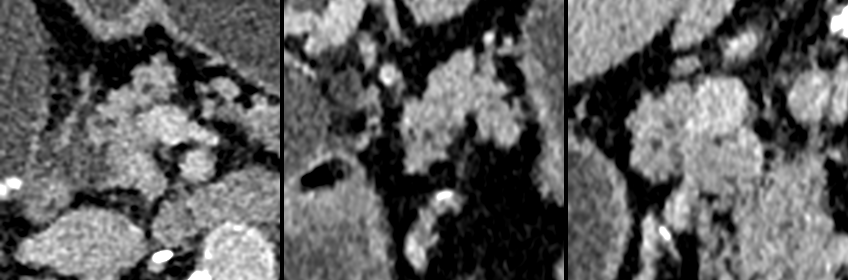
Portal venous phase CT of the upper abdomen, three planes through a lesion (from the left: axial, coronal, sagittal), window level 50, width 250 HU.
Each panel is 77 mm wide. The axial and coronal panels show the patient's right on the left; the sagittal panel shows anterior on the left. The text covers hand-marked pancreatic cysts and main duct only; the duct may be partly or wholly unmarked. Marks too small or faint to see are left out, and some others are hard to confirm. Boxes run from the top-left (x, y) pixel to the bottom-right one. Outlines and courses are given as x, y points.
Description: All three panels show a cyst in the pancreas. Dimensions on these planes: 4 (transverse) x 3 (AP) x 5 (craniocaudal) mm. The main duct can be seen on the axial and sagittal panels, about 3 mm in caliber. The lesion lies about 3 mm from the main pancreatic duct. Position of the cyst on the axial panel: (146, 88). Position of the cyst on the coronal panel: (422, 129) to (434, 146). Cyst on the sagittal panel: (656, 145).
Conclusion: Pancreatic cyst, up to 5 mm.